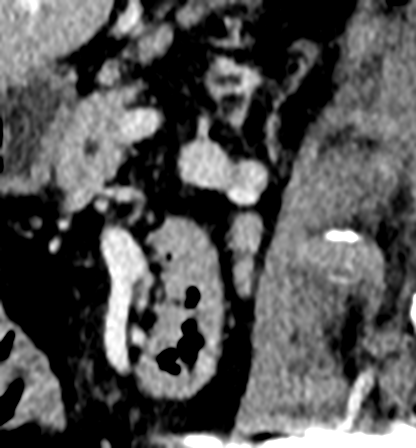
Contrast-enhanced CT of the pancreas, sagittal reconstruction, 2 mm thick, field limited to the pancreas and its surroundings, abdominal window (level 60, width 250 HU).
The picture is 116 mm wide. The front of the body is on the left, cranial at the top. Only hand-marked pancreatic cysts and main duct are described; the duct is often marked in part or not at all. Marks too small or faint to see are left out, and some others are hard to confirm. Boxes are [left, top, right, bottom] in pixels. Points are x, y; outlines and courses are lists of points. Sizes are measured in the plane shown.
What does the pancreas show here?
The main pancreatic duct is cut across, about 4 mm wide. Main duct at (91, 147).